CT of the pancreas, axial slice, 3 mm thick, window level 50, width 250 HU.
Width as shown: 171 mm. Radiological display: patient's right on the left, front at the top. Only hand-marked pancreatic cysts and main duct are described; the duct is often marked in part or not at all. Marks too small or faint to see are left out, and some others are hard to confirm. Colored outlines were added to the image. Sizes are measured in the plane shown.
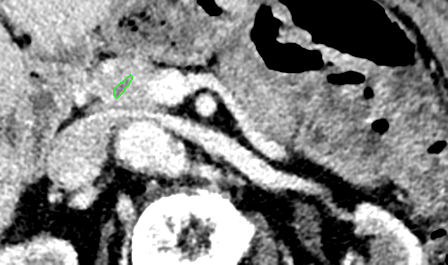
The green outline marks the main pancreatic duct. No pancreatic cyst is seen on this slice. The main pancreatic duct runs in this plane for about 10 mm, about 3 mm in diameter.